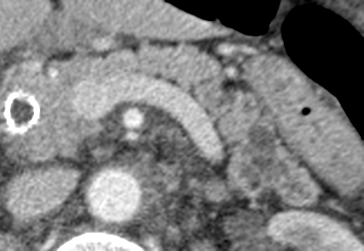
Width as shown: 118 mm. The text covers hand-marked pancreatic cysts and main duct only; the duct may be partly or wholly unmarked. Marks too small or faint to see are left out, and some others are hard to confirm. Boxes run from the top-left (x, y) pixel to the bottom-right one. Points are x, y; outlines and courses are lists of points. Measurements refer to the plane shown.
Contrast-enhanced CT of the pancreas, transverse slice, 3 mm slab, abdominal window (level 40, width 350 HU).
There is a pancreatic cystic lesion, measuring about 29 x 14 mm on this slice. It measures about 20 HU, against about 55 HU in the tissue around it. The main pancreatic duct is cut across, about 2 mm wide. The edge of the cyst runs through 255,124 263,126 271,131 274,136 274,153 276,158 285,163 287,167 287,174 302,185 306,193 305,195 288,194 282,178 261,181 256,187 250,188 247,180 241,176 241,168 248,164 251,160 244,151 249,143 248,131. Position of the main duct: (68, 80).